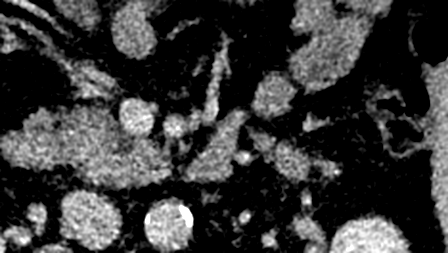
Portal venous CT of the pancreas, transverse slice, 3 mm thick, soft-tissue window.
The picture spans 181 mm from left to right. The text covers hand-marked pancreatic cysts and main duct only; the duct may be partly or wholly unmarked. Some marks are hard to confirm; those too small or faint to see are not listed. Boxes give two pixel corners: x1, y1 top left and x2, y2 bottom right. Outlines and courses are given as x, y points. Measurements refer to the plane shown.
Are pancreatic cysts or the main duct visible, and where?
This slice shows a cystic lesion in the pancreas, about 13 by 9 mm. Its attenuation is about 10 HU. The edge of the cyst runs through 115,124 125,129 132,140 133,148 128,153 119,154 113,152 113,150 118,146 119,142 118,136 112,128 112,126.